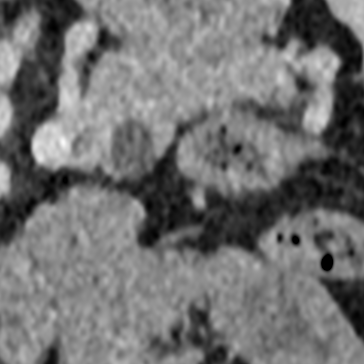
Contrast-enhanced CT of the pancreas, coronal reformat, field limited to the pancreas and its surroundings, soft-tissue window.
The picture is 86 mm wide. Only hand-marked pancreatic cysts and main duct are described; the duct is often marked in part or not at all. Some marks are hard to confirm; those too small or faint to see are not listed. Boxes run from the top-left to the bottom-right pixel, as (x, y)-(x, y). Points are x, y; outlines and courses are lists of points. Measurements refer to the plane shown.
FINDINGS: This plane shows a cyst in the pancreas, about 14 x 10 mm. It measures about 5 HU. Outline of the cyst: (126, 119) (136, 120) (143, 125) (150, 132) (154, 146) (151, 159) (131, 175) (125, 175) (117, 170) (111, 156) (112, 130) (115, 125).
Impression: Cyst in the pancreas.